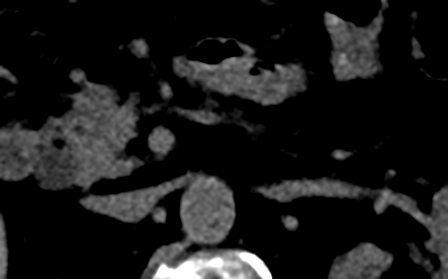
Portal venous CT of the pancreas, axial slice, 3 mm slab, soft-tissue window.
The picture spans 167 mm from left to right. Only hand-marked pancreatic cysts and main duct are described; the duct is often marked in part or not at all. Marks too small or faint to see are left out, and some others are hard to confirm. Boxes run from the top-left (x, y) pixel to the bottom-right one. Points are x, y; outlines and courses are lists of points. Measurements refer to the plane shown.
A cystic lesion is seen in the pancreas; it measures about 4 mm here. Position of the cyst: (78, 129).